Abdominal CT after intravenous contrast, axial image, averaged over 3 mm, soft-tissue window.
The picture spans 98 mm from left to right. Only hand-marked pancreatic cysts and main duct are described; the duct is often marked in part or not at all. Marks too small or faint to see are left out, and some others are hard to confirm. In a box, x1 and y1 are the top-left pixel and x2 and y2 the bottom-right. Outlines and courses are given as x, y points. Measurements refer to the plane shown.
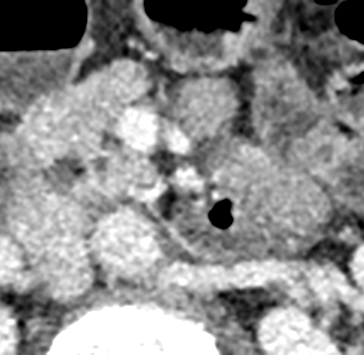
FINDINGS: This slice shows a cystic lesion in the pancreas, about 6 x 4 mm. Cyst: x1=101 y1=133 x2=121 y2=147.
Summary: Pancreatic cystic lesion.